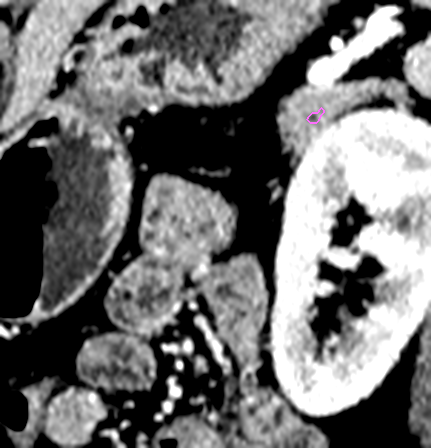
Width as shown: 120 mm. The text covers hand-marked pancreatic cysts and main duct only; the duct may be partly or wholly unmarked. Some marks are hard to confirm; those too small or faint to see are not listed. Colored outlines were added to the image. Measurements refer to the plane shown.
CT of the pancreas, sagittal reconstruction, abdominal window (level 70, width 220 HU).
{"outlines": "The pink outline marks the main pancreatic duct.", "cysts": "This plane does not pass through a cyst.", "main duct": "The main duct crosses this plane, about 2 mm in caliber.", "impression": "Main duct up to about 2 mm wide where seen."}